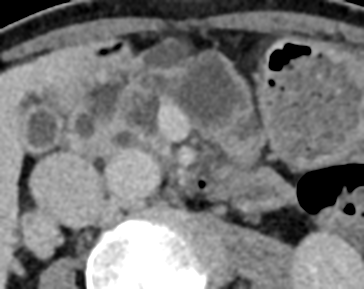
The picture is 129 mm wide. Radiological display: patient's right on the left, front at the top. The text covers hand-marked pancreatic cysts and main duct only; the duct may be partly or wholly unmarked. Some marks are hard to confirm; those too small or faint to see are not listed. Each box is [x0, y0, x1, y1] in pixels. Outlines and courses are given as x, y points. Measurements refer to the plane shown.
Portal venous CT of the pancreas, axial image, averaged over 3 mm, field of view limited to the pancreatic region, window level 50, width 300 HU.
On this image: One pancreatic cyst appears as six separate parts on this slice. They are listed from left to right on the picture. The first is about 7 by 6 mm. The second measures about 19 by 12 mm. The third measures about 6 x 5 mm. The fourth measures about 15 x 10 mm. The fifth is about 15 x 8 mm. The sixth measures about 38 by 26 mm. The first and second are under 3 mm apart and together measure about 27 x 14 mm. The second and fourth are under 3 mm apart and together measure about 27 x 19 mm. The attenuation of the second is about 10 HU. The fourth measures about 15 HU, against about 70 HU in the tissue around it. The fifth measures about 10 HU. The sixth measures about 10 HU. Position of the first part: [77, 117, 91, 136]. Position of the second part: [89, 73, 129, 118]. Third part at [115, 132, 131, 146]. Fourth part: [131, 92, 159, 133]. Fifth part at [145, 42, 185, 67]. The edge of the sixth part runs through 208,56 215,56 226,65 239,88 239,102 227,120 221,125 196,125 176,102 176,87 173,83 168,83 162,89 157,89 151,84 142,84 136,76 144,74 151,80 153,76 159,75 168,81 179,81 188,71.
IMPRESSION: Cyst in the pancreas.